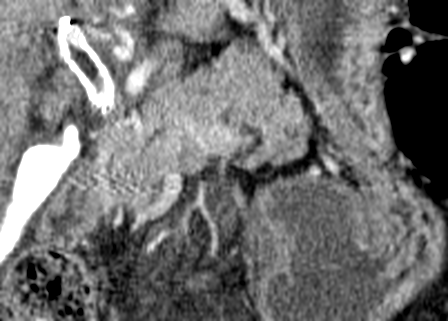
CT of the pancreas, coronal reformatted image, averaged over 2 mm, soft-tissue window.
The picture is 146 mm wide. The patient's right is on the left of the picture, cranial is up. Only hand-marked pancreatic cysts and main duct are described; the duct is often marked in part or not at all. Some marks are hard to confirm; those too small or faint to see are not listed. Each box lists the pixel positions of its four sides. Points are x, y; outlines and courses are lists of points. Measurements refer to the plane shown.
{"cysts": "No pancreatic cyst is seen on this plane.", "main duct": "The main duct is cut in two separate segments on this plane, about 2 mm in diameter.", "position": "Course of the first duct segment: (149, 140) (161, 130). Second duct segment at (281, 102).", "impression": "Main duct up to about 2 mm wide where seen."}